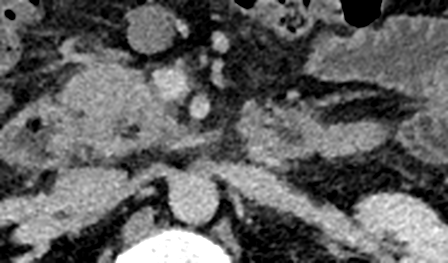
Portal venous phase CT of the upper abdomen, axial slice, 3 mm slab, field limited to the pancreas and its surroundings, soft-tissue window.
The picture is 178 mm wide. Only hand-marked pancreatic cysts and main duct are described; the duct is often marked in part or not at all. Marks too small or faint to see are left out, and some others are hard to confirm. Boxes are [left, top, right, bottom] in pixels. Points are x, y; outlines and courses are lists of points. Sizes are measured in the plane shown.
A cystic lesion is seen in the pancreas; it measures about 8 by 5 mm here. Cyst at [121, 125, 139, 137].